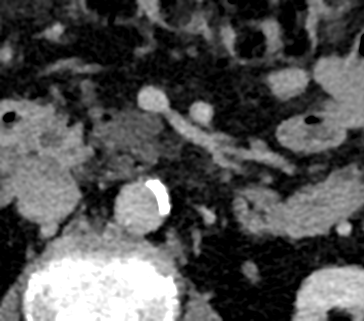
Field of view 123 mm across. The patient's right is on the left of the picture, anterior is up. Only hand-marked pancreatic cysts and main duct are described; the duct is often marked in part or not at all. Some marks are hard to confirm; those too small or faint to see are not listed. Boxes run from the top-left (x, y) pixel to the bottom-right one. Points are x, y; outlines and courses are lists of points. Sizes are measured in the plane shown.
Portal venous CT of the pancreas, axial slice, 3 mm thick, field of view limited to the pancreatic region, soft-tissue window.
There is a pancreatic cystic lesion, measuring about 2.3 x 1.6 cm on this slice. Its attenuation is about 5 HU. Position of the cyst: (97, 112) to (159, 162).